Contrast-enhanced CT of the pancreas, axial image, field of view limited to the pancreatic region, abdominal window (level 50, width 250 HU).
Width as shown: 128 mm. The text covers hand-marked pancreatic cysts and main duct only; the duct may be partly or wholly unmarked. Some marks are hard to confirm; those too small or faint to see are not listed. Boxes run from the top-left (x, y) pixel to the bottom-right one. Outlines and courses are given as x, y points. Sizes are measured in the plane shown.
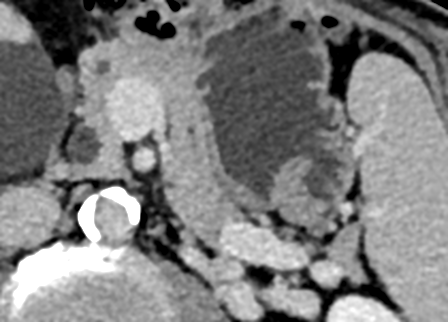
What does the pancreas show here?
The main pancreatic duct meets this plane in two places, 2 to 4 mm in diameter. First duct segment at (103, 67). Position of the second duct segment: (190, 129).